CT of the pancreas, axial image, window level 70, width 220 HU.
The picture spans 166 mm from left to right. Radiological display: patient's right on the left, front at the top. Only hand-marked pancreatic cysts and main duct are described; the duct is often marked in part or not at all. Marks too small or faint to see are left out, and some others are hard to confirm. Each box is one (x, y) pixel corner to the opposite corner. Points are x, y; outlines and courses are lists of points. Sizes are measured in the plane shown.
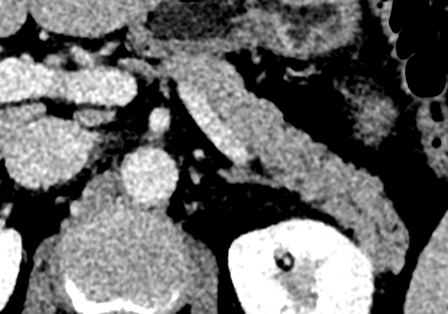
The main duct can be followed for about 5 mm on this slice, about 2 mm in caliber. Course of the main duct: 349,199 353,204.